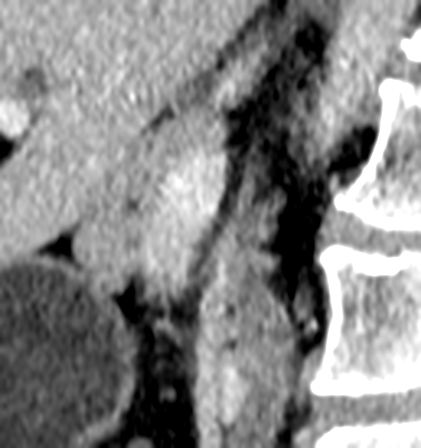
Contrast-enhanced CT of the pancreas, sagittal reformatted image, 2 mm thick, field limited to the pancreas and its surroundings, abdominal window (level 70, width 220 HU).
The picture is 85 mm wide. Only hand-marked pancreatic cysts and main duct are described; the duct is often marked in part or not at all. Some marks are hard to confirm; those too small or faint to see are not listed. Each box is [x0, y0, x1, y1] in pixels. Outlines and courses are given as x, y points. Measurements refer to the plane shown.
{"cysts": "No pancreatic cyst is seen on this plane.", "main duct": "The main pancreatic duct is cut across, about 3 mm in diameter.", "position": "Main duct: (132, 203).", "impression": "Main duct up to about 3 mm wide where seen."}